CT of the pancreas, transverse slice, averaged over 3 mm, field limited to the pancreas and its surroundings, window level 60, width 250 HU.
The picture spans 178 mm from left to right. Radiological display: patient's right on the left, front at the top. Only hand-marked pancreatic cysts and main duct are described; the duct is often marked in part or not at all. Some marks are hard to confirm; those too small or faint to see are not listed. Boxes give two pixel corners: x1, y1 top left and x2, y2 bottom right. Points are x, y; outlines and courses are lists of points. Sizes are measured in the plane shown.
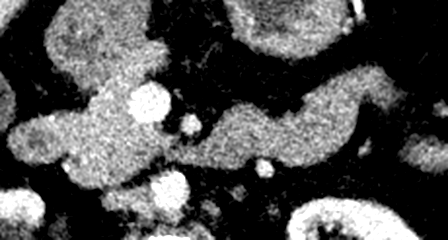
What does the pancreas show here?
This slice does not pass through a cyst. The main pancreatic duct is cut across, about 3 mm in caliber. Main duct at (110, 152).